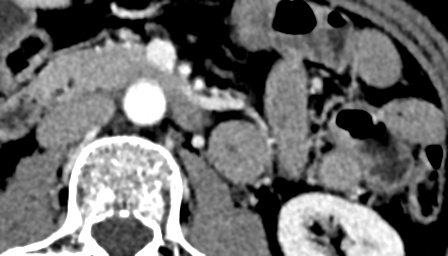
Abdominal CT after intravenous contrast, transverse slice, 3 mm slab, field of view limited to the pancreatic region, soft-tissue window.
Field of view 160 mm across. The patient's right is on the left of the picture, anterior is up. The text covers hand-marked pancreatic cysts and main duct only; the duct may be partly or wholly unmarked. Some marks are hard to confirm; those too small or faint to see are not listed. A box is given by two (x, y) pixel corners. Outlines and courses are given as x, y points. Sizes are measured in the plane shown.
FINDINGS: No pancreatic cyst is seen on this slice. The main duct crosses this plane, about 3 mm in caliber. Main duct at (71, 82).
IMPRESSION: Main duct up to about 3 mm wide where seen.